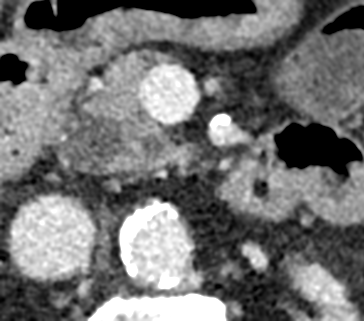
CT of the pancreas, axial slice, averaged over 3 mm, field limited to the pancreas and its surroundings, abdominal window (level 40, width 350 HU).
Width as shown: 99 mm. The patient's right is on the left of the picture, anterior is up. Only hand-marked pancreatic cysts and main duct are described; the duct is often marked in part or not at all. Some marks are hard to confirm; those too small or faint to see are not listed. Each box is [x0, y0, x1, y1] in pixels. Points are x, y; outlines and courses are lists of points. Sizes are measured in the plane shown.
{"cysts": "One pancreatic cyst appears as two separate parts on this slice. They are listed from left to right on the picture. The first measures about 18 x 15 mm. The second is about 6 mm.", "measurements": "The first measures about 15 HU.", "position": "First part: [63, 113, 125, 169]. Second part: [141, 134, 162, 156].", "impression": "Pancreatic cyst."}